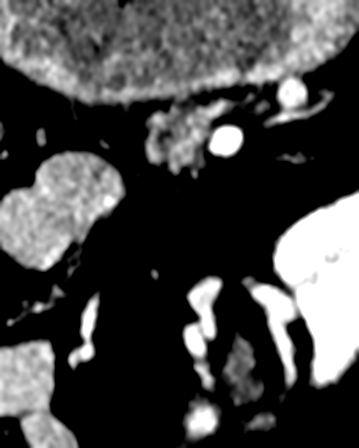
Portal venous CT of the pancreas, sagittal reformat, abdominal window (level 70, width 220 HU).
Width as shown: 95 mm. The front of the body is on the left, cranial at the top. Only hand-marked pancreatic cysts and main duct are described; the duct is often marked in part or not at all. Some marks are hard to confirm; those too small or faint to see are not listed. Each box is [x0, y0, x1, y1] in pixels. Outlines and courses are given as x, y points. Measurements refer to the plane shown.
There is a pancreatic cystic lesion, measuring about 3 mm on this plane. Cyst at (166, 134).